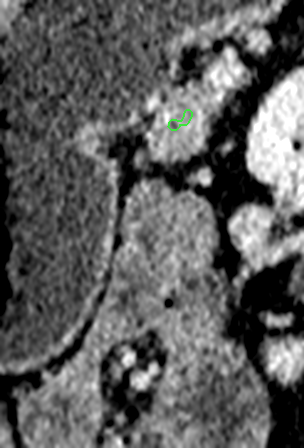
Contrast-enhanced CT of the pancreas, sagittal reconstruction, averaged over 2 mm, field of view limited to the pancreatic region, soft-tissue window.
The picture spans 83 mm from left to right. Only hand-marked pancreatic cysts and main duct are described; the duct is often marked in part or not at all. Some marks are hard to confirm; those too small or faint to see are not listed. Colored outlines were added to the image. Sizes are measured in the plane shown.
The green outline marks the main pancreatic duct. This plane does not pass through a cyst. The main duct can be followed for about 8 mm on this plane, about 2 mm in diameter.